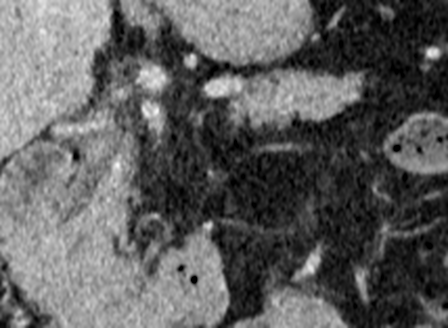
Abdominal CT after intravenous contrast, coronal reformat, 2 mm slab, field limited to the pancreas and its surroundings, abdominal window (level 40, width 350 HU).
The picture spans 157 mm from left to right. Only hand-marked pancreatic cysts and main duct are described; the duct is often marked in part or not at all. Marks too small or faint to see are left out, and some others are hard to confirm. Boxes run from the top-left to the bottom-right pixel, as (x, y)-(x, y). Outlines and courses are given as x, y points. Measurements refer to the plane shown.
- Cysts: No pancreatic cyst is seen on this plane.
- Main duct: The main duct crosses this plane, about 2 mm wide.
- Position: Main duct at (80, 237).
- Impression: Main pancreatic duct up to about 2 mm in this view.